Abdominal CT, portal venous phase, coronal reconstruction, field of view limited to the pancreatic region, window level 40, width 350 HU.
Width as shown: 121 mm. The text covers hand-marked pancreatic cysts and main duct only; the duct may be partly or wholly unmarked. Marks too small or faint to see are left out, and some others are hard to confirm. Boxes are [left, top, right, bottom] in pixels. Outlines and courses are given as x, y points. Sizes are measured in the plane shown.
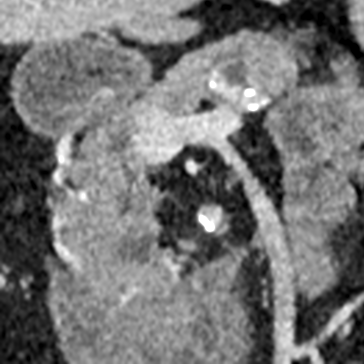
On this image: Three pancreatic cystic lesions are seen on this plane. They are listed from left to right, the upper first where one lies above another. The first is about 6 by 5 mm. The second is about 13 x 8 mm. The third measures about 9 by 8 mm. The first lies about 5 mm from the main duct. The second measures about 15 HU. The attenuation of the third is about 15 HU. The third comes within 1 mm of the main duct here. The main duct is cut in three separate segments on this plane, 2 to 5 mm in diameter. First cyst: [119, 198, 134, 211]. The edge of the second cyst runs through 123,238 133,240 140,246 148,247 151,256 149,260 146,263 139,265 134,262 127,262 121,258 114,257 112,253. The edge of the third cyst runs through 238,59 242,60 246,69 245,77 240,85 231,83 223,74 223,70 226,65. Position of the first duct segment: (118, 141). Second duct segment: (129, 174). The third duct segment runs through 219,57 238,54.
Summary: Three pancreatic cysts in this view. Main duct up to about 5 mm wide where seen.